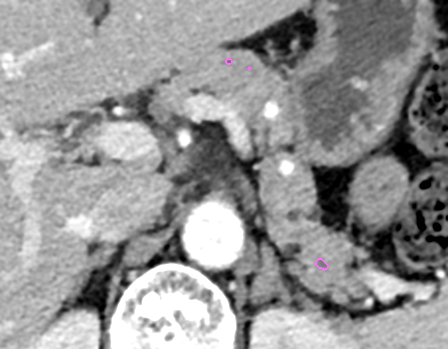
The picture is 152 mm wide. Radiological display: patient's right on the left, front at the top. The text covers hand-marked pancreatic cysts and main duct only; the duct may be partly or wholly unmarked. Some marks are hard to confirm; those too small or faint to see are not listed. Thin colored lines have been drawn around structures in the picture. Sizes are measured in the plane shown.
Portal venous CT of the pancreas, axial slice, 3 mm slab, field limited to the pancreas and its surroundings, window level 50, width 300 HU.
On this image: The structure outlined in pink is the main pancreatic duct. No pancreatic cyst is seen on this slice. The main pancreatic duct is cut across, about 3 mm wide.
Impression: Main pancreatic duct up to about 3 mm in this view.